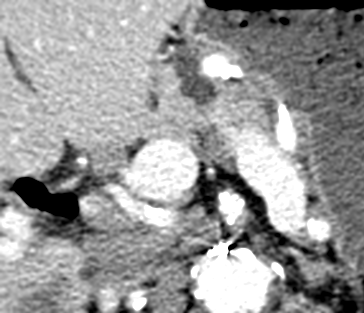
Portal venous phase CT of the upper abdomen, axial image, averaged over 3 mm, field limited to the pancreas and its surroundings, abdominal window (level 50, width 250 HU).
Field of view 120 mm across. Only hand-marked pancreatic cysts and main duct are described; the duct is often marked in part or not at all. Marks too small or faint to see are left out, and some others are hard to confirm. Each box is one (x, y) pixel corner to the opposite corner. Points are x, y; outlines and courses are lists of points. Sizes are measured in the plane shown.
Description: This slice shows a cystic lesion in the pancreas, about 20 by 10 mm. It measures about 20 HU. Cyst: (175, 48) to (217, 105).
Impression: Pancreatic cystic lesion, up to 20 mm.